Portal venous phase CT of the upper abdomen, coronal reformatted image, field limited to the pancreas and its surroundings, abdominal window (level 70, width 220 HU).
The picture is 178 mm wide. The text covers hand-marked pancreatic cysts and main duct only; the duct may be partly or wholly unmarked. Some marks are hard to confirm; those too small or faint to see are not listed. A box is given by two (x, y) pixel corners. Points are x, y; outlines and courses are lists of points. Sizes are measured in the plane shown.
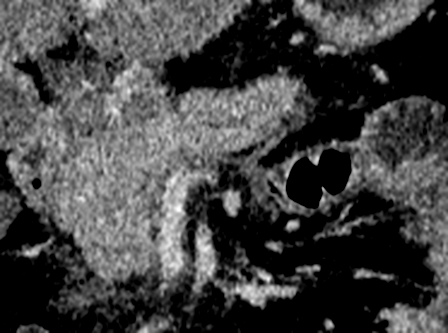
The main pancreatic duct is cut across, about 3 mm in caliber. Position of the main duct: (212, 126).